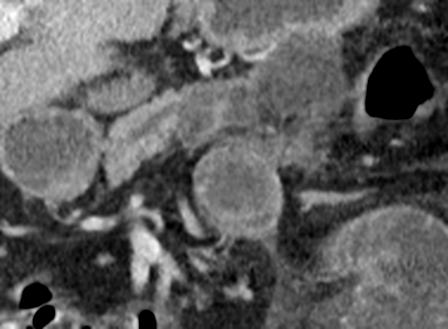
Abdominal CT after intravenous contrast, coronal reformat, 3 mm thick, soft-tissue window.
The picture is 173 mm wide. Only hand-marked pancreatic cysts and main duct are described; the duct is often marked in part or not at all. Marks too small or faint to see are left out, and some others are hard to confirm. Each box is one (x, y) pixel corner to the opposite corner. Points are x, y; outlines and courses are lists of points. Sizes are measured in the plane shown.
FINDINGS: This plane shows a cystic lesion in the pancreas, about 20 x 16 mm. Its attenuation is about 25 HU; the surrounding tissue measures about 40 HU. It comes within 1 mm of the main duct here. The main duct can be followed for about 25 mm on this plane, about 4 mm in diameter. Cyst at (172, 92) to (213, 142). The main duct runs through 127,142 151,126 167,110.
IMPRESSION: Pancreatic cystic lesion. Main duct up to about 4 mm wide where seen.